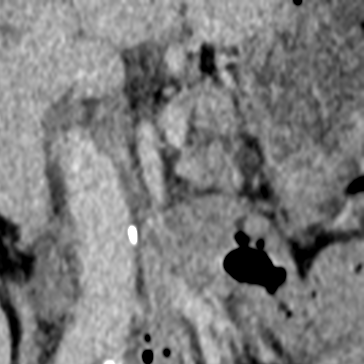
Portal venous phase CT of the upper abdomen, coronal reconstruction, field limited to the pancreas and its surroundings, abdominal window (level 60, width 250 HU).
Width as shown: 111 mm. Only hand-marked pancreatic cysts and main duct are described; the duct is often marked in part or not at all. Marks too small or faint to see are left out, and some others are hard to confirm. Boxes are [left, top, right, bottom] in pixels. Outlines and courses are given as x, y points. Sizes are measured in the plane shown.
A cystic lesion is seen in the pancreas; it measures about 8 by 6 mm here. The main duct crosses this plane, about 3 mm in caliber. Outline of the cyst: 242,150 256,150 259,152 259,156 254,166 243,167 237,165 237,157. Main duct: (225, 141).